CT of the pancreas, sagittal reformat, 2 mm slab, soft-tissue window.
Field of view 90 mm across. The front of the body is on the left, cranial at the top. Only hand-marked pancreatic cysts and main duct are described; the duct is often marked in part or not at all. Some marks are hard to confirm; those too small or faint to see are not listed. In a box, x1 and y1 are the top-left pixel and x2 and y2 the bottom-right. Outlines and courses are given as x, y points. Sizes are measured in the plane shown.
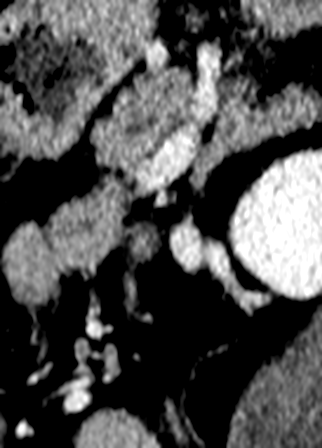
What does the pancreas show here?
No pancreatic cyst is seen on this plane. The main duct is cut in two separate segments on this plane, about 4 mm in diameter. First duct segment: (136, 127). Second duct segment: (150, 120).